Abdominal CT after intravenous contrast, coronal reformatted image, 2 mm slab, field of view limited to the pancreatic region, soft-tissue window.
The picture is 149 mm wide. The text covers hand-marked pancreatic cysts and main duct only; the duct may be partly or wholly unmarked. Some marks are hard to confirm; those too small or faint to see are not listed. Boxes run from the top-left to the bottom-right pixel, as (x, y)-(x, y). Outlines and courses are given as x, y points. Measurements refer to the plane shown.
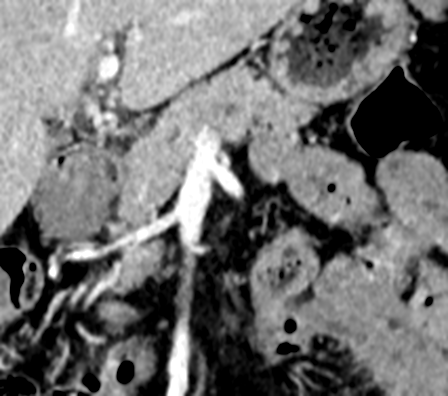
Description: The main pancreatic duct is cut across, about 2 mm in diameter. Position of the main duct: (176, 134).
Conclusion: Main duct up to about 2 mm wide where seen.